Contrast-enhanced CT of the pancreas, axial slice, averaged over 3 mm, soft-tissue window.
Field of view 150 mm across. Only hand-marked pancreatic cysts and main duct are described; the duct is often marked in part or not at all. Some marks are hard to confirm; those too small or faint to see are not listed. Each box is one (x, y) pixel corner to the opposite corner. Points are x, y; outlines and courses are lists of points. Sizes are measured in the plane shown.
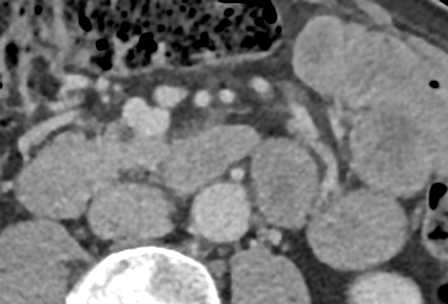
Pancreatic cystic lesion, about 6 x 4 mm in this plane. It comes within 1 mm of the main duct here. The main duct is cut in two separate segments on this slice, about 2 mm in diameter. Position of the cyst: (120, 127) to (132, 142). The first duct segment runs through 120,131 120,139. Course of the second duct segment: 130,140 134,134.